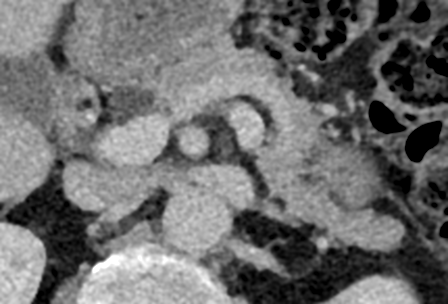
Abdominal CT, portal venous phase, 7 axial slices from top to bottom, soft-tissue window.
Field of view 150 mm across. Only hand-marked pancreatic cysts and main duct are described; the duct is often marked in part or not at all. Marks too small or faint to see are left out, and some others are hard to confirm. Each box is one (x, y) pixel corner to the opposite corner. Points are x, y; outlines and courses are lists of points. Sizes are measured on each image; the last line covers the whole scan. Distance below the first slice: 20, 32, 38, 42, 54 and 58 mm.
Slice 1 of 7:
Pancreatic cystic lesion, about 1.5 x 1.3 cm in this plane. Cyst at (114, 87) to (153, 124).
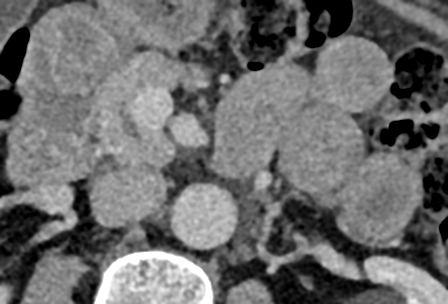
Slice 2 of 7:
No pancreatic cyst is seen on this slice. The main duct can be followed for about 12 mm on this slice, about 3 mm in diameter. Course of the main duct: 122,113 136,135.
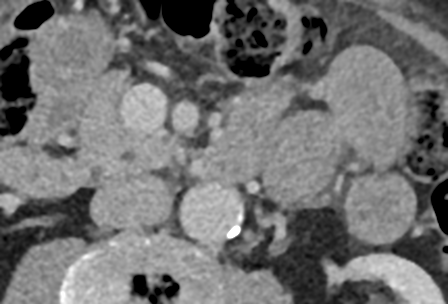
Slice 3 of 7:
This slice does not pass through a cyst. The main pancreatic duct is cut across, about 4 mm in caliber. Main duct at (126, 155).
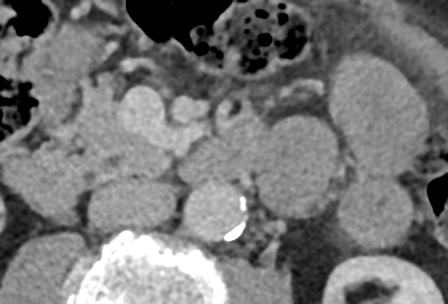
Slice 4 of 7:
No pancreatic cyst is seen on this slice. The main pancreatic duct is cut across, about 4 mm wide. Position of the main duct: (111, 162).
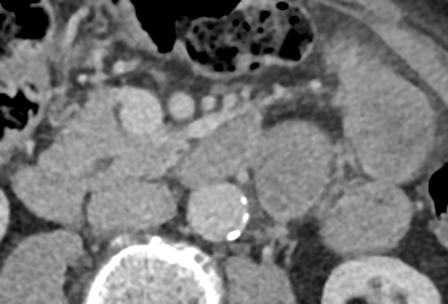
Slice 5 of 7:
This slice does not pass through a cyst. The main duct crosses this plane, about 4 mm wide. Position of the main duct: (100, 163).
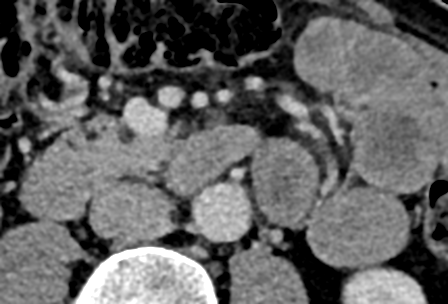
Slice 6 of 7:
There is a pancreatic cystic lesion, measuring about 6 mm on this slice. It comes within 1 mm of the main duct here. The main duct crosses this plane, about 2 mm wide. Cyst at (118, 126) to (133, 143). Position of the main duct: (135, 135).
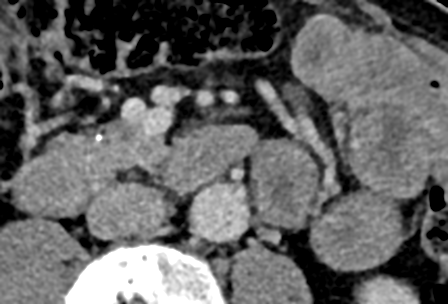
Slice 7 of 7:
The main duct crosses this plane, about 2 mm in caliber. Main duct at (123, 132).
IMPRESSION: Two pancreatic cysts; the largest measures up to 18 mm. The main duct measures up to about 4 mm.